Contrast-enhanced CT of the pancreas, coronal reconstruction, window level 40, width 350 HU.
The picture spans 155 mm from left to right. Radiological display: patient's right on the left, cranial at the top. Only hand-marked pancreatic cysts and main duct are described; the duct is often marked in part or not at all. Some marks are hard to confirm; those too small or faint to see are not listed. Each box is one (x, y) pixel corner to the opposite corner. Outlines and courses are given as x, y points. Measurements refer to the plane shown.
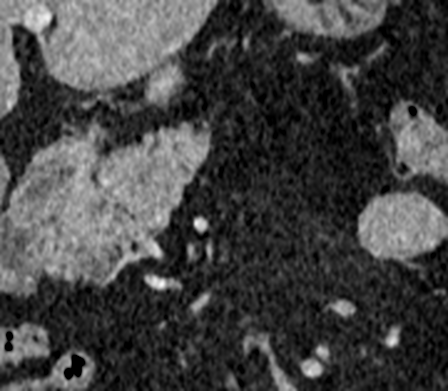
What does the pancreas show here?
This plane shows a cyst in the pancreas, about 8 x 6 mm. Cyst: (81, 253) to (102, 268).